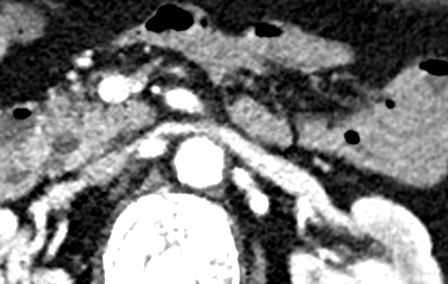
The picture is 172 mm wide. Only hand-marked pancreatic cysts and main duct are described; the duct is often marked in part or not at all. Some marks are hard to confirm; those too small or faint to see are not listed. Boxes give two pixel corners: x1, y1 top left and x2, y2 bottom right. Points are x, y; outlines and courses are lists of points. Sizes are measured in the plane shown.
Portal venous phase CT of the upper abdomen, transverse slice, 3 mm slab, field of view limited to the pancreatic region, soft-tissue window.
Pancreatic cyst, about 10 by 7 mm in this plane. It measures about -5 HU. Cyst at x1=52 y1=135 x2=75 y2=153.